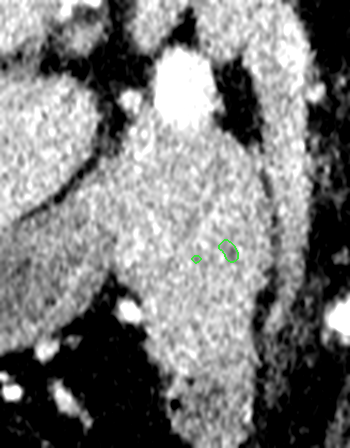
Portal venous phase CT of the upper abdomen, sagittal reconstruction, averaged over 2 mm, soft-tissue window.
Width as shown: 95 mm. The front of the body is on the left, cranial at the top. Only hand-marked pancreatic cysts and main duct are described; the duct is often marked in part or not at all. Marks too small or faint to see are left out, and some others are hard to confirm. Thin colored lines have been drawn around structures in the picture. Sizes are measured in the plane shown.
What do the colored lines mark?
The structure outlined in green is the main pancreatic duct. No pancreatic cyst is seen on this plane. The main pancreatic duct is cut across, about 3 mm wide.